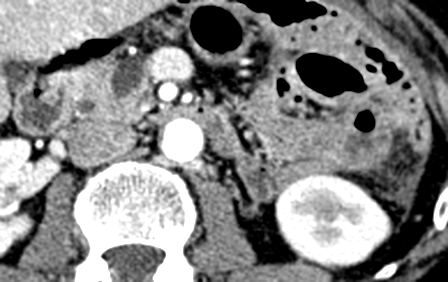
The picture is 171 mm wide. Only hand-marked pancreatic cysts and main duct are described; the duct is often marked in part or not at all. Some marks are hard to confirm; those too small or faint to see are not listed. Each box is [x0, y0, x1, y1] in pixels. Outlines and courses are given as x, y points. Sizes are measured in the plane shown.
Abdominal CT after intravenous contrast, axial image, field limited to the pancreas and its surroundings, soft-tissue window.
A cystic lesion is seen in the pancreas; it measures about 18 by 11 mm here. It measures about 5 HU, against about 95 HU in the tissue around it. Outline of the cyst: 128,56 137,57 141,60 143,72 138,84 128,94 118,98 114,95 112,91 111,80 119,62.